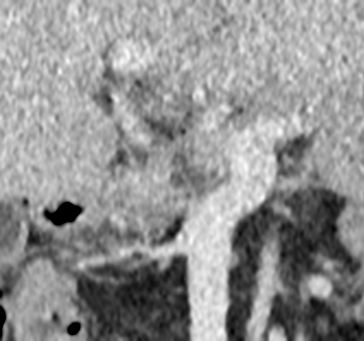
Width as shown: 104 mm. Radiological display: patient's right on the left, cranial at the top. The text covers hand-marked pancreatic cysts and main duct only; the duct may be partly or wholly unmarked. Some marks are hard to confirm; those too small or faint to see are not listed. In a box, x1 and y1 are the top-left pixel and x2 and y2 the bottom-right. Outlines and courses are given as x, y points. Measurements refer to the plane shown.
Contrast-enhanced CT of the pancreas, coronal reconstruction, 2 mm thick, field of view limited to the pancreatic region, soft-tissue window.
- Cysts: A cyst is seen in the pancreas; it measures about 13 x 12 mm here.
- Measurements: It measures about 20 HU, against about 85 HU in the tissue around it.
- Position: Position of the cyst: x1=169 y1=147 x2=212 y2=185.
- Impression: Pancreatic cyst.